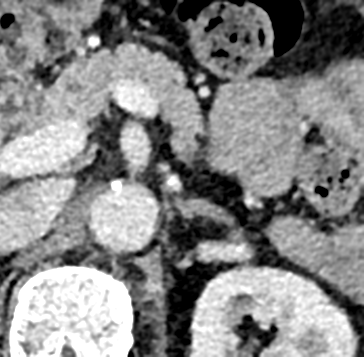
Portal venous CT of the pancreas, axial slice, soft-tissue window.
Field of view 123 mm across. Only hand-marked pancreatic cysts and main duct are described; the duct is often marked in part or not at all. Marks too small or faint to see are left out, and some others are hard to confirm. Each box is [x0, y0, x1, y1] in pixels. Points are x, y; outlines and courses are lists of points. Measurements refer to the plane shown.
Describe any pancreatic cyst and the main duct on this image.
The main duct crosses this plane, about 3 mm in diameter. Main duct: (73, 88).